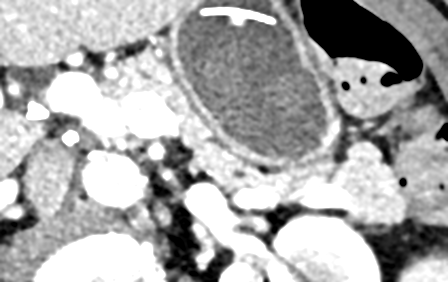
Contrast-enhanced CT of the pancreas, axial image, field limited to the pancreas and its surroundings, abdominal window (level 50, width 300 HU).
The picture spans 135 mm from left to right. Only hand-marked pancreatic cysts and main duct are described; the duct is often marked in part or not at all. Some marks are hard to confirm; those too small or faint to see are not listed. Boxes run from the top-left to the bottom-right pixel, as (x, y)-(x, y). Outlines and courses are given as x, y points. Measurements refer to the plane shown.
Description: This slice does not pass through a cyst. The main duct is cut in two separate segments on this slice, about 3 mm wide. First duct segment: (144, 74). Position of the second duct segment: (239, 174).
Conclusion: Main pancreatic duct up to about 3 mm in this view.